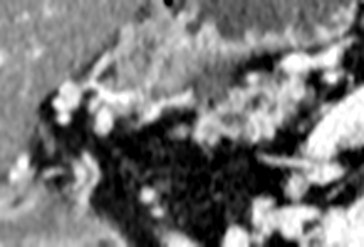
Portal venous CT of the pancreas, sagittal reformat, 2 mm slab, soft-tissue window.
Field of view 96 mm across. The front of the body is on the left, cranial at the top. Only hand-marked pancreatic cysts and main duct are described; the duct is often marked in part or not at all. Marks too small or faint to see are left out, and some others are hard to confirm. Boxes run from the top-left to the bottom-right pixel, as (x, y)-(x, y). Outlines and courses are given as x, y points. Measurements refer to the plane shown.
The main pancreatic duct meets this plane in two places, about 5 mm in diameter. First duct segment: (228, 121). Second duct segment at (256, 100).